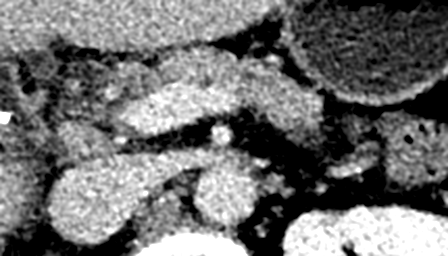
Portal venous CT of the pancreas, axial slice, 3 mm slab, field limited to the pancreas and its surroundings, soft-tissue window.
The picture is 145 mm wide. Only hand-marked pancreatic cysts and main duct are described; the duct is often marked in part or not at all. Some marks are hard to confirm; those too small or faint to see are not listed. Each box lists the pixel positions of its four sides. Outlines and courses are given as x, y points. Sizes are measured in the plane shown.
- Cysts: No pancreatic cyst is seen on this slice.
- Main duct: An 8 mm stretch of the main pancreatic duct lies in the plane, about 2 mm in caliber.
- Position: Course of the main duct: (236, 72) (252, 76).
- Impression: Main pancreatic duct up to about 2 mm in this view.